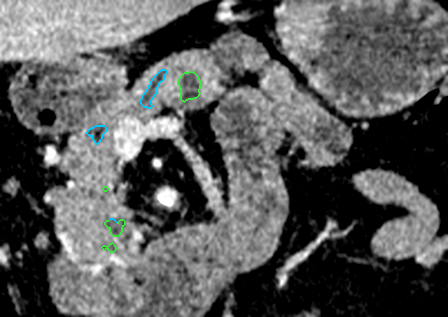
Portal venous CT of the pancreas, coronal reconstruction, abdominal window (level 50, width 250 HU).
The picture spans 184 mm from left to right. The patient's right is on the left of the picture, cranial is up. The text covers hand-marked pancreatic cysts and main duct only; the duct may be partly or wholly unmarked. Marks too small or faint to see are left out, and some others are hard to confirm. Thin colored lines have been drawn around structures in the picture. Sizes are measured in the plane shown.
The structures outlined in green are cystic lesions of the pancreas. The blue outline marks the main pancreatic duct. There are three pancreatic cystic lesions in view. They are listed from left to right, the upper first where one lies above another. The first is about 7 x 4 mm. The second is about 3 mm. The third measures about 12 x 8 mm. The first lies less than 1 mm from the main pancreatic duct on this image. The second lies about 7 mm from the main duct. The attenuation of the third is about 20 HU. The main duct is cut in three separate segments on this plane, 2 to 5 mm in diameter.